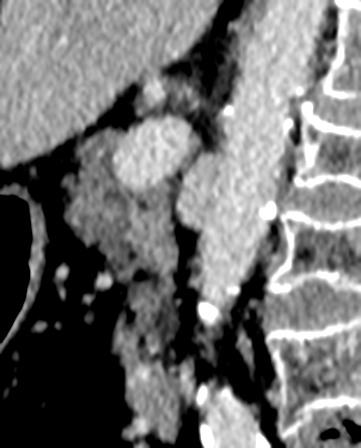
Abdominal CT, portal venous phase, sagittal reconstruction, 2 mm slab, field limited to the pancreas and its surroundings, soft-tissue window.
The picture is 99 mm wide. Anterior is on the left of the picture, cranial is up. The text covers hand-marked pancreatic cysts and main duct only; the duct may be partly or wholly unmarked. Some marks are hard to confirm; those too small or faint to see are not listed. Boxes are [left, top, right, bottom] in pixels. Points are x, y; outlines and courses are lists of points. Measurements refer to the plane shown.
Two pancreatic cysts are seen on this plane. They are listed from left to right on the picture. The first measures about 3 mm. The second measures about 4 mm. First cyst: (132, 255). Second cyst: (143, 205).